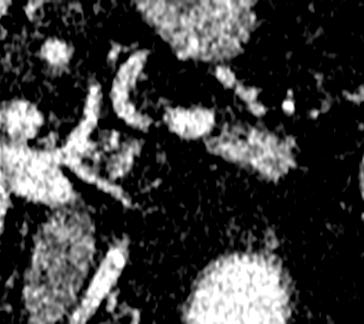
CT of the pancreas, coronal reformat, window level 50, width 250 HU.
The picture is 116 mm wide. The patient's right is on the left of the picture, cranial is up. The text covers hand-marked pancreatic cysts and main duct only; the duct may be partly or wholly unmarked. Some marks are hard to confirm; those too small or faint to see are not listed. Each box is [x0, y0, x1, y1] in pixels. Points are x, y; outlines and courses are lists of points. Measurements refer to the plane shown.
Findings: A cyst is seen in the pancreas; it measures about 4 mm here. Cyst: (243, 137).
Impression: Pancreatic cyst, up to 4 mm.